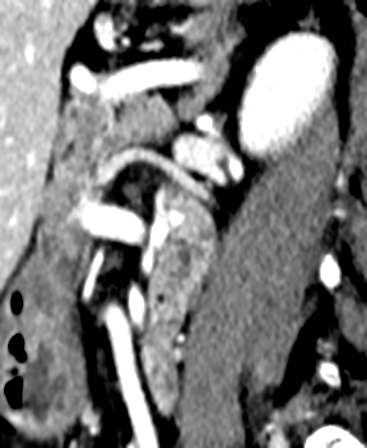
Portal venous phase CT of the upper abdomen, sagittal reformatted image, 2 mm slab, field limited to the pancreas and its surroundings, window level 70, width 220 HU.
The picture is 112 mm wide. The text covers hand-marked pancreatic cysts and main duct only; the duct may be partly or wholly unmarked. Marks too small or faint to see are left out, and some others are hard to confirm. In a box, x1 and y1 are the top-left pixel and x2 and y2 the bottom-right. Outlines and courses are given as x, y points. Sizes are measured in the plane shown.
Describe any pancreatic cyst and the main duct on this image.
This plane does not pass through a cyst. The main duct crosses this plane, about 3 mm wide. Position of the main duct: (70, 148).